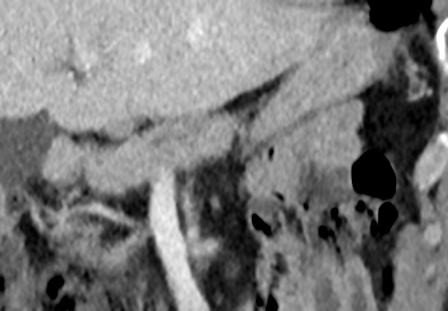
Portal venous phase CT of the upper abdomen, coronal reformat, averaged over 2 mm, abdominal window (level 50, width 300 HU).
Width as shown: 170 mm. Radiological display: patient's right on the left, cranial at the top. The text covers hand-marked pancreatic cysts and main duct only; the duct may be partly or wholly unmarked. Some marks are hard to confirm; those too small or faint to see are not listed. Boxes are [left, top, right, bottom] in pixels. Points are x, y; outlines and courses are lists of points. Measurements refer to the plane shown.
This plane does not pass through a cyst. The main duct crosses this plane, about 5 mm in caliber. Position of the main duct: (156, 142).